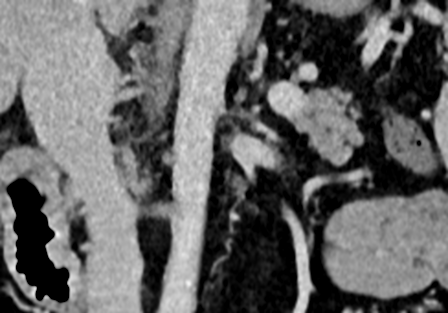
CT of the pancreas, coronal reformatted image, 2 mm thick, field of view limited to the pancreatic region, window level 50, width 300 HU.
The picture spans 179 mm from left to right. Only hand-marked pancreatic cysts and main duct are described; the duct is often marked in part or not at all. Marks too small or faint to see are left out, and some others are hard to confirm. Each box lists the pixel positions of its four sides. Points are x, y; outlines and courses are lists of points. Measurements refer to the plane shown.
{"cysts": "No pancreatic cyst is seen on this plane.", "main duct": "The main duct crosses this plane, about 3 mm in caliber.", "position": "Position of the main duct: (327, 129).", "impression": "Main pancreatic duct up to about 3 mm in this view."}